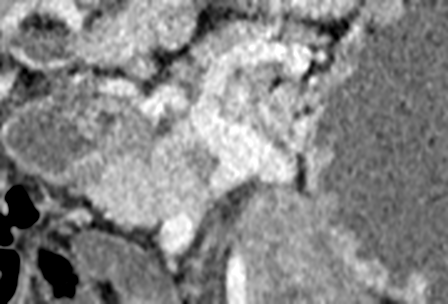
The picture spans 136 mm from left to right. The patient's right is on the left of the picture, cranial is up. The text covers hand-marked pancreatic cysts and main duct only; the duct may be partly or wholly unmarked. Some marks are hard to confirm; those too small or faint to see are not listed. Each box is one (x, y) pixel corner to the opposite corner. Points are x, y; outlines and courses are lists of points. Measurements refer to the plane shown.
Portal venous phase CT of the upper abdomen, coronal reformat, averaged over 2 mm, soft-tissue window.
Pancreatic cystic lesion, about 9 x 5 mm in this plane. The main duct crosses this plane, about 2 mm in diameter. Cyst: (188, 154) to (215, 171). Main duct at (275, 106).